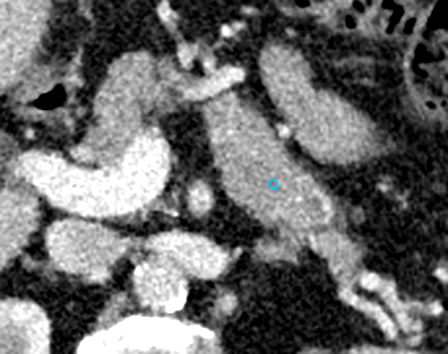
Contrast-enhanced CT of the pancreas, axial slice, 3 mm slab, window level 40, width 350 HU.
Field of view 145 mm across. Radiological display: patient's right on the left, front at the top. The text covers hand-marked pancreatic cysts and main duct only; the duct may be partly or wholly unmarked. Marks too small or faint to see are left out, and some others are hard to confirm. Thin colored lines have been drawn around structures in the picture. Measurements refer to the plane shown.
The blue outline marks the main pancreatic duct. This slice does not pass through a cyst. The main duct crosses this plane, about 2 mm in diameter.